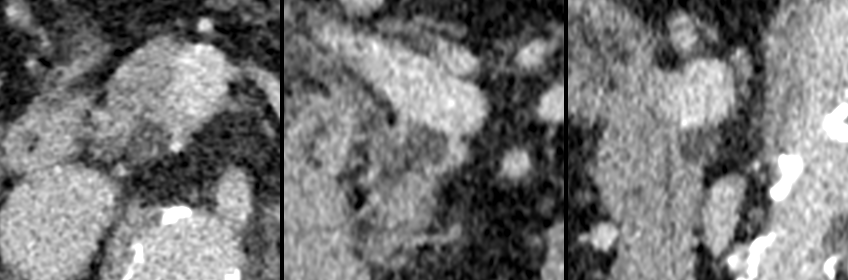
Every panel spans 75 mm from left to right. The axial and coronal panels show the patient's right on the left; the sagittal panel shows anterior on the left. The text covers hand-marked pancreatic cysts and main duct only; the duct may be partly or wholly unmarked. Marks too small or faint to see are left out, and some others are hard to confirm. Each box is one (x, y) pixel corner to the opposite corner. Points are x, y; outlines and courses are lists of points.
CT of the pancreas, three planes through a lesion (from the left: axial, coronal, sagittal), abdominal window (level 40, width 350 HU).
All three panels show a cyst in the pancreas. Dimensions on these planes: 12 (transverse) x 12 (AP) x 11 (craniocaudal) mm. It measures about 0 HU. Cyst on the axial panel: (129, 116) to (171, 160). Cyst on the coronal panel at (405, 125) to (448, 162). Cyst on the sagittal panel at (679, 123) to (720, 161).